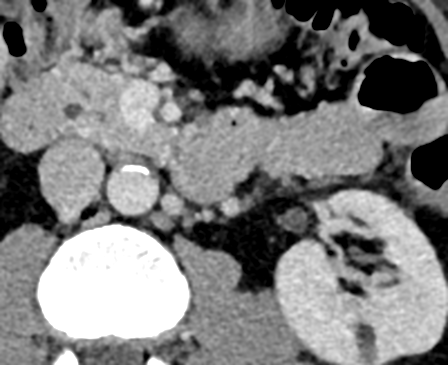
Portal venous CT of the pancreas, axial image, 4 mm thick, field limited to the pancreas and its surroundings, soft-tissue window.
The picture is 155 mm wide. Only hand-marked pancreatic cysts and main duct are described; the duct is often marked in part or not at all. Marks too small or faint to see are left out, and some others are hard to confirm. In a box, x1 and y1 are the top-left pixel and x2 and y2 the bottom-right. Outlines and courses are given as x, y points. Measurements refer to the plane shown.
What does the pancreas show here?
This slice does not pass through a cyst. The main pancreatic duct is cut across, about 3 mm in caliber. Position of the main duct: (101, 116).